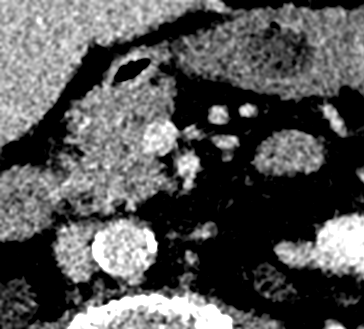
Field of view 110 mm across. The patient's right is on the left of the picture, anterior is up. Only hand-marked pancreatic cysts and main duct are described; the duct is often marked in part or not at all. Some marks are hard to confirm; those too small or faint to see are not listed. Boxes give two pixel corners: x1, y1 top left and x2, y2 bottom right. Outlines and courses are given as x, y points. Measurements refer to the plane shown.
Portal venous phase CT of the upper abdomen, axial slice, abdominal window (level 70, width 220 HU).
A cyst is seen in the pancreas; it measures about 3 mm here. The distance from it to the main pancreatic duct is about 9 mm. The main duct crosses this plane, about 4 mm in caliber. Position of the cyst: (125, 147). Main duct at (130, 188).